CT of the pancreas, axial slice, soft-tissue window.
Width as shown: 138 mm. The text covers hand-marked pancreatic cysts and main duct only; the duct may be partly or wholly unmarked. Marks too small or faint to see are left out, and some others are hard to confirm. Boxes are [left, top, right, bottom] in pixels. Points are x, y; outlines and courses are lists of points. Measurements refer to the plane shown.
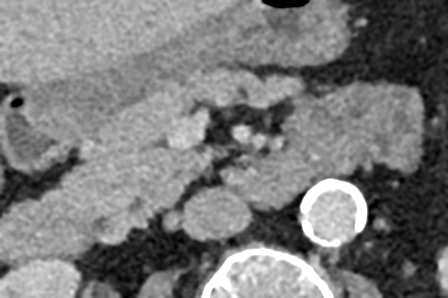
No pancreatic cyst is seen on this slice. The main duct crosses this plane, about 3 mm in caliber. Main duct: (136, 204).